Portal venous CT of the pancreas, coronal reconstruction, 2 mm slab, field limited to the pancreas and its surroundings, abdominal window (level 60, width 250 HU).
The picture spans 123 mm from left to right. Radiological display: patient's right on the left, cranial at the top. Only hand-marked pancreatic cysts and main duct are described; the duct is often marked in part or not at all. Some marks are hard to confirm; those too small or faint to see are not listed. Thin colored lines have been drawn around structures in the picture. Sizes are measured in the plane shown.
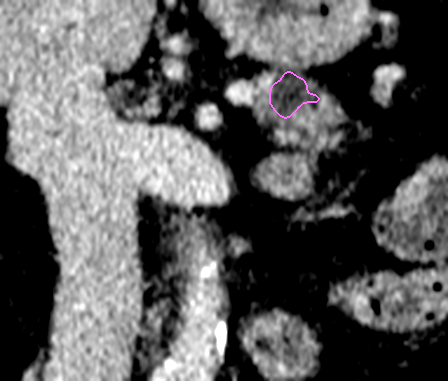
FINDINGS: The pink outline marks a pancreatic cyst. A cyst is seen in the pancreas; it measures about 13 by 12 mm here. It measures about -5 HU.
Conclusion: Pancreatic cyst.